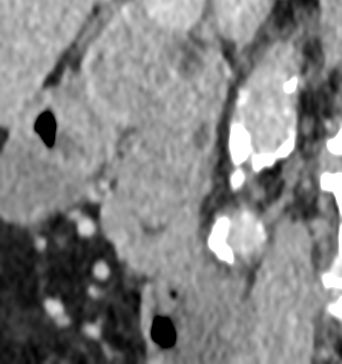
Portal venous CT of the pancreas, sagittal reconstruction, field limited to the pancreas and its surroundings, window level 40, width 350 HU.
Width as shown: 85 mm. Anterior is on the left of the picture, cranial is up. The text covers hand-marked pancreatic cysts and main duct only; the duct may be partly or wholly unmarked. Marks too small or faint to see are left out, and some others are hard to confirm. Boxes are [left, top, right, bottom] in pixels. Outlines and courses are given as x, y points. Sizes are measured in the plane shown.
FINDINGS: There is a pancreatic cyst, measuring about 6 x 4 mm on this plane. The main pancreatic duct is cut across, about 3 mm wide. Cyst: [140, 222, 165, 239]. Main duct at (200, 137).
Impression: 6 mm cyst in the pancreas. Main pancreatic duct up to about 3 mm in this view.